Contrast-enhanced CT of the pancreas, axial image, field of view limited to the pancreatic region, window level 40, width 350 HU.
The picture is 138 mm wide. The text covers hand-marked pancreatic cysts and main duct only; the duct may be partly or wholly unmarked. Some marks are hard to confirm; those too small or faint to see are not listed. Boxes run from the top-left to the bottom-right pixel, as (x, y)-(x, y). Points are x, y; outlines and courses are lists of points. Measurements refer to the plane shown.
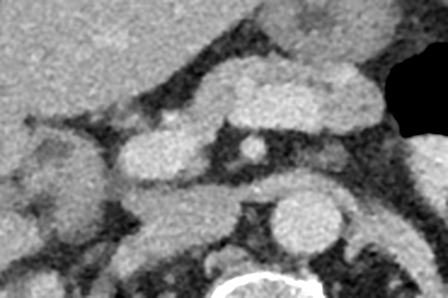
FINDINGS: There is a pancreatic cystic lesion, measuring about 3 mm on this slice. Cyst at (363, 108).
Conclusion: Cystic lesion in the pancreas.